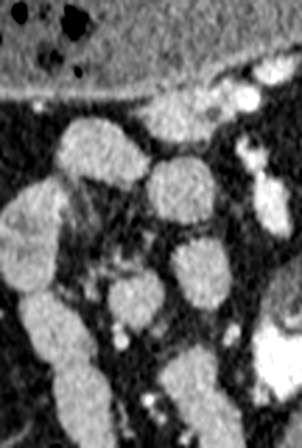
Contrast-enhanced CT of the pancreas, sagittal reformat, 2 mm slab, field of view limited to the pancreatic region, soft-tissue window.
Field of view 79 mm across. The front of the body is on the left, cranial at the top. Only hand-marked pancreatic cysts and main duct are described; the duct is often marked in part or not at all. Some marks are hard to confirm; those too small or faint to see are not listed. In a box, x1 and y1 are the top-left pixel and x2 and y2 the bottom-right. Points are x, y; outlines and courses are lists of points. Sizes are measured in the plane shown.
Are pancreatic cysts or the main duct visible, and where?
There is a pancreatic cyst, measuring about 7 by 4 mm on this plane. Position of the cyst: x1=196 y1=103 x2=221 y2=125.